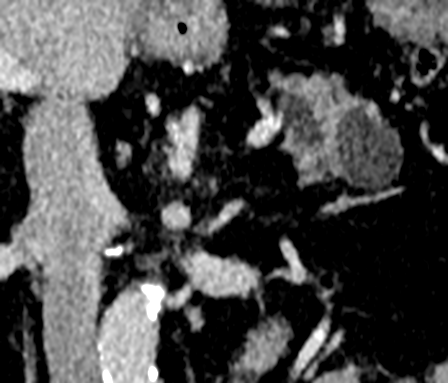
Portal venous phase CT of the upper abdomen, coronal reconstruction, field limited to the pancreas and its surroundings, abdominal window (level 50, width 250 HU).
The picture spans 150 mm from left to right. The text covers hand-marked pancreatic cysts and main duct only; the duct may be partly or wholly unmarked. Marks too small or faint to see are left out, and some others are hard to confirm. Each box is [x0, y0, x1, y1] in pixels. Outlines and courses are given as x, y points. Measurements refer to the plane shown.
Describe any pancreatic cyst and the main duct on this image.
This plane shows two cystic lesions in the pancreas. They are listed from left to right on the picture. The first is about 21 x 11 mm. The second is about 30 by 20 mm. The attenuation of the first is about 0 HU; the surrounding tissue measures about 55 HU. The attenuation of the second is about 0 HU. The edge of the first cyst runs through 290,95 303,98 311,105 313,114 319,121 319,126 325,135 322,146 317,148 302,143 295,143 290,114 281,103. Outline of the second cyst: 358,105 362,105 364,107 365,112 377,125 382,128 395,130 394,138 396,147 404,158 398,178 392,181 384,190 366,190 348,184 347,175 338,160 339,157 338,145 335,139 335,124 347,110.